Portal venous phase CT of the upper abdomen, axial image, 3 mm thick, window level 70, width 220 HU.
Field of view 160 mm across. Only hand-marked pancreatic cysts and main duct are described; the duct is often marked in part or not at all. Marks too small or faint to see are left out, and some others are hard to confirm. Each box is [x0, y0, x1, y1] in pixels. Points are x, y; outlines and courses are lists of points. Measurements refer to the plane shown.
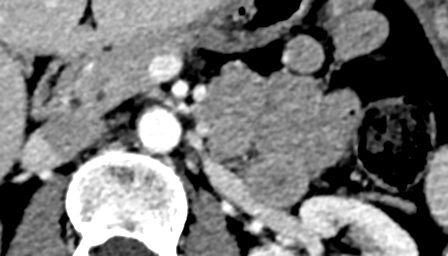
- Main duct: The main pancreatic duct is cut across, about 3 mm in diameter.
- Position: Main duct at (100, 96).
- Impression: Main duct up to about 3 mm wide where seen.